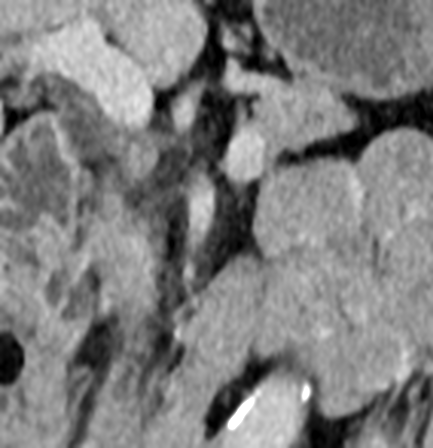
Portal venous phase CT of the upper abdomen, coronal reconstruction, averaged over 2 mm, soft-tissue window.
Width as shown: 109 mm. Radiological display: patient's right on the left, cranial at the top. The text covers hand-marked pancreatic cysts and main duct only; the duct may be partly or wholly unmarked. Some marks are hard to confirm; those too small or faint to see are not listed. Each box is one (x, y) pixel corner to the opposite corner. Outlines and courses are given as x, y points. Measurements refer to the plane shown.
No pancreatic cyst is seen on this plane. The main duct crosses this plane, about 3 mm wide. Position of the main duct: (68, 313).